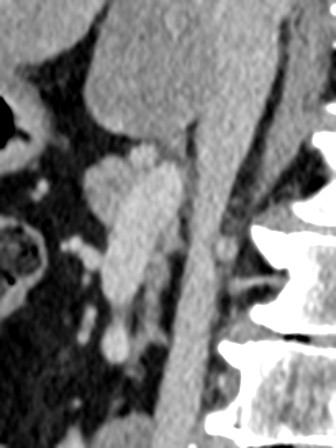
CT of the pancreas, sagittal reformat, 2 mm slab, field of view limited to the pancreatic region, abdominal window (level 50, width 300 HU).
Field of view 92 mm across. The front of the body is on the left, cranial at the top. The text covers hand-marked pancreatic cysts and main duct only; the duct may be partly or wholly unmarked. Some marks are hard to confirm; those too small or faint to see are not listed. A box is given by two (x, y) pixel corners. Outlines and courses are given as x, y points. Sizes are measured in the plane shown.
Findings: No pancreatic cyst is seen on this plane. The main duct crosses this plane, about 2 mm in caliber. Main duct: (111, 182).
Conclusion: Main pancreatic duct up to about 2 mm in this view.